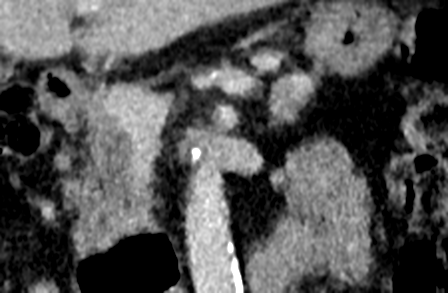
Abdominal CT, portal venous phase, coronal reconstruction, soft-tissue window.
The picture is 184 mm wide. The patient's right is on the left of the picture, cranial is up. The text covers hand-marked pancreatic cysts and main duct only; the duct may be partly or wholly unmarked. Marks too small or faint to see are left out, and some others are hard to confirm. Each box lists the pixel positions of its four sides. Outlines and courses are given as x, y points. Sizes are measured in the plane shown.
FINDINGS: There is a pancreatic cyst, measuring about 5 mm on this plane. Cyst at left=123, top=198, right=131, bottom=209.
IMPRESSION: 5 mm cyst in the pancreas.